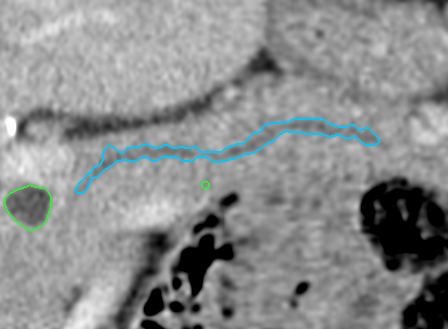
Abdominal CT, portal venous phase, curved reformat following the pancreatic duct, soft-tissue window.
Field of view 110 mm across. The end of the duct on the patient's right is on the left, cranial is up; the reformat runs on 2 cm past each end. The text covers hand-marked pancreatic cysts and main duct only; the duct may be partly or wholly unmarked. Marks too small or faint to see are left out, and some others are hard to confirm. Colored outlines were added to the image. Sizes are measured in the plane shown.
The structure outlined in green is a cystic lesion of the pancreas. The structure outlined in blue is the main pancreatic duct. There is a pancreatic cyst, measuring about 11 by 10 mm on this reformat. It measures about 10 HU. The distance from it to the main pancreatic duct is about 7 mm. The main duct can be followed for about 80 mm on this reformat, about 3 mm in diameter.